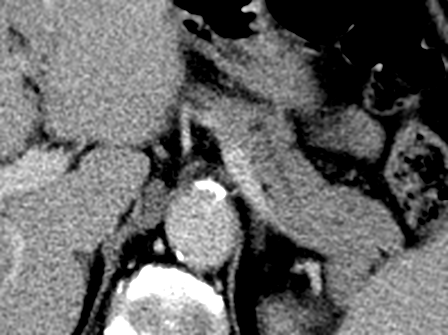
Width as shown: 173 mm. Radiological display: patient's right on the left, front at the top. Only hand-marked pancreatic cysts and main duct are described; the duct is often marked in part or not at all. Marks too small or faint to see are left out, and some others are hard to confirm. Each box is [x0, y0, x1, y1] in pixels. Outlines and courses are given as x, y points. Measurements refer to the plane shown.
Contrast-enhanced CT of the pancreas, transverse slice, 3 mm slab, field of view limited to the pancreatic region, abdominal window (level 70, width 220 HU).
This slice does not pass through a cyst. The main duct is cut in two separate segments on this slice, about 2 mm wide. Position of the first duct segment: (271, 155). Course of the second duct segment: 278,164 289,190.